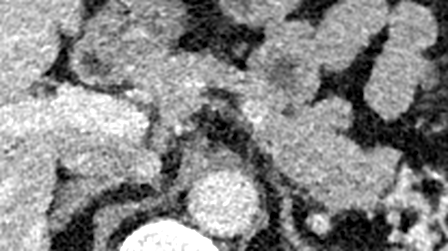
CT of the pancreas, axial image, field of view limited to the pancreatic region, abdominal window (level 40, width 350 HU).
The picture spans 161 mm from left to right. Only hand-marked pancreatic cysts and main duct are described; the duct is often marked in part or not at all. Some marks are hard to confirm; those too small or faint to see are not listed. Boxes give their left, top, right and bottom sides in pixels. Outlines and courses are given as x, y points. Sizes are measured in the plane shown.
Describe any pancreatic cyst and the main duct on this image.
This slice shows a cyst in the pancreas, about 5 mm. Cyst: left=282, top=104, right=293, bottom=116.